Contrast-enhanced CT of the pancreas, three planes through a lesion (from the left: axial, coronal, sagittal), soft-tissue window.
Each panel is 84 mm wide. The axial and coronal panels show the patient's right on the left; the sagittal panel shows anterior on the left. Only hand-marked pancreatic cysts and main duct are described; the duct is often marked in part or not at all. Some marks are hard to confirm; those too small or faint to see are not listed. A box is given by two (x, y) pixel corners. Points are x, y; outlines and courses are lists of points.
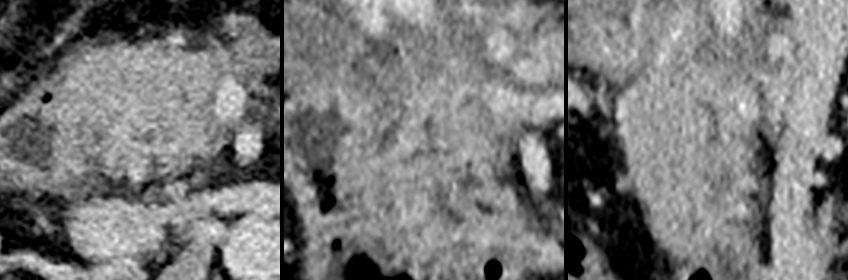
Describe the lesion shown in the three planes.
Pancreatic cyst, seen in three planes. Here it spans about 15 mm from side to side, 5 mm from front to back and 10 mm from top to bottom. One further cyst is also in view. Cyst on the axial panel: (132, 129)-(157, 143). The edge of the cyst on the coronal panel runs through (431, 133) (434, 134) (433, 141) (438, 146) (441, 148) (449, 146) (452, 147) (453, 151) (443, 151) (434, 156) (421, 155) (410, 164) (405, 164) (404, 160) (406, 157) (416, 148) (422, 147) (428, 134). Cyst on the sagittal panel at (705, 120)-(720, 144).